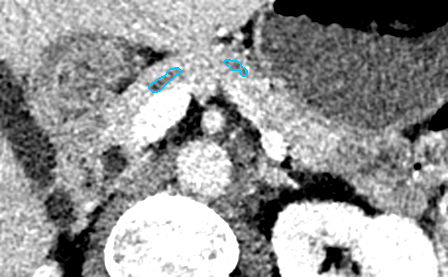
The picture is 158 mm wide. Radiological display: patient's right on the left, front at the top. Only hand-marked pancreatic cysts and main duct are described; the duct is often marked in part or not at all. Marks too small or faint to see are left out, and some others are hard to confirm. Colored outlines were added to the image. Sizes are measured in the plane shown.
Abdominal CT after intravenous contrast, axial image, field limited to the pancreas and its surroundings, soft-tissue window.
The blue outline marks the main pancreatic duct. No pancreatic cyst is seen on this slice. The main duct is cut in two separate segments on this slice, about 3 mm in diameter.